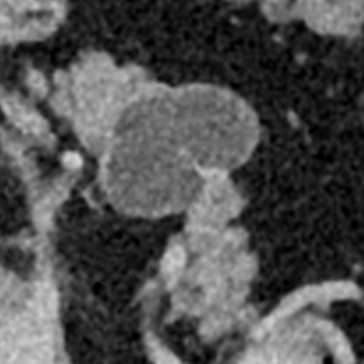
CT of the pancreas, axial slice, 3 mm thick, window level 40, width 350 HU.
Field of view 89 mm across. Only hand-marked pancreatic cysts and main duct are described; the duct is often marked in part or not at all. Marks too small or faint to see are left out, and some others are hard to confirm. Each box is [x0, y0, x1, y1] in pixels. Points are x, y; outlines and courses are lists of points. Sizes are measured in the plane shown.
Pancreatic cyst, about 39 by 29 mm in this plane. It measures about 10 HU. Cyst: [104, 91, 252, 215].